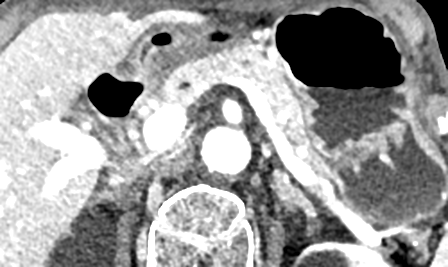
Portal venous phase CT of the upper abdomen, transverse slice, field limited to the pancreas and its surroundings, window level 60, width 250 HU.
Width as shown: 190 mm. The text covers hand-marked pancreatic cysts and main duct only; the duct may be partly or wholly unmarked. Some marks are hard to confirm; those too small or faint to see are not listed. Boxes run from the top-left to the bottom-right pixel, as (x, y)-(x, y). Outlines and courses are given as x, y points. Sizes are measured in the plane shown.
The main duct is cut in two separate segments on this slice, 2 to 4 mm in diameter. First duct segment at (184, 85). Position of the second duct segment: (243, 62).